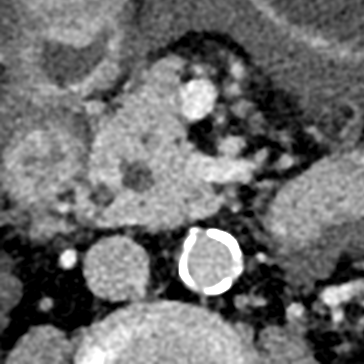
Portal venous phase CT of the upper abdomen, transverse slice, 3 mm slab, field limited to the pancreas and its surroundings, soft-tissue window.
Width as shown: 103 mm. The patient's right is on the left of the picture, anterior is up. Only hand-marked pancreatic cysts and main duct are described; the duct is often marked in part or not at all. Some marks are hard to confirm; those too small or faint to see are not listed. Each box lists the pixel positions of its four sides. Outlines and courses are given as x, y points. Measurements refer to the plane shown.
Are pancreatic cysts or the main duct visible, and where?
A cystic lesion is seen in the pancreas; it measures about 12 x 9 mm here. It measures about 5 HU. The distance from it to the main pancreatic duct is about 5 mm. The main pancreatic duct is cut across, about 4 mm in caliber. Cyst at left=120, top=160, right=153, bottom=191. Main duct: (146, 137).